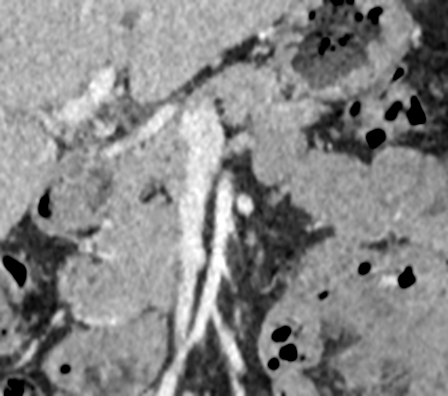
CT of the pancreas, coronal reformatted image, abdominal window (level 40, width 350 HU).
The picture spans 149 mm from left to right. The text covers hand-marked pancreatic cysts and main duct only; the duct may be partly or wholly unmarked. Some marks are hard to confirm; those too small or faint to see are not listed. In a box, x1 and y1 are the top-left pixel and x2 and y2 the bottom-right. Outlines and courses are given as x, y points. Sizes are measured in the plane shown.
Pancreatic cyst, about 11 x 7 mm in this plane. The main pancreatic duct is cut across, about 3 mm wide. Outline of the cyst: 150,181 153,181 157,185 161,184 169,195 170,199 166,200 161,194 158,194 149,201 142,202 138,196 140,192 149,187. Main duct at (166, 158).